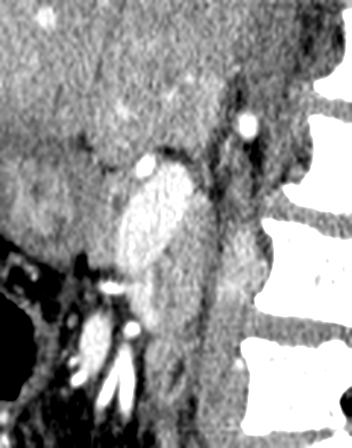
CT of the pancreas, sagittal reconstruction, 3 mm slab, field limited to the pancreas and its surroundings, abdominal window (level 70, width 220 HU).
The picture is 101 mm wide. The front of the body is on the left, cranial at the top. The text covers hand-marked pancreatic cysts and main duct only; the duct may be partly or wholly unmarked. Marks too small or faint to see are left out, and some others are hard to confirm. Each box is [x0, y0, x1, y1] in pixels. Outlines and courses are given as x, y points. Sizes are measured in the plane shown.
The main duct crosses this plane, about 3 mm wide. Position of the main duct: (117, 200).